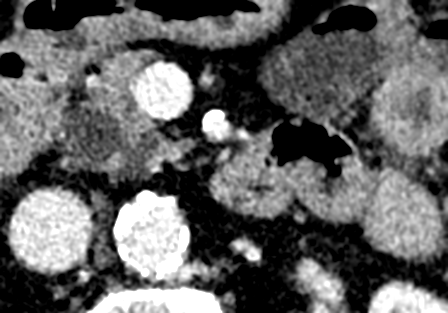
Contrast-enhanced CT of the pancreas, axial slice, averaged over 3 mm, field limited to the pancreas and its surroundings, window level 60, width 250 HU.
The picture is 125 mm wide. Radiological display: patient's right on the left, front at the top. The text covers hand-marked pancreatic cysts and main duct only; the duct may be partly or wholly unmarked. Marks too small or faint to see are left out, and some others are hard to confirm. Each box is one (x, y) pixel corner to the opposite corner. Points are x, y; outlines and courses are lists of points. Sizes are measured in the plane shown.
A cyst is seen in the pancreas; it measures about 26 x 18 mm here. It measures about 15 HU. Cyst: (68, 109) to (158, 182).